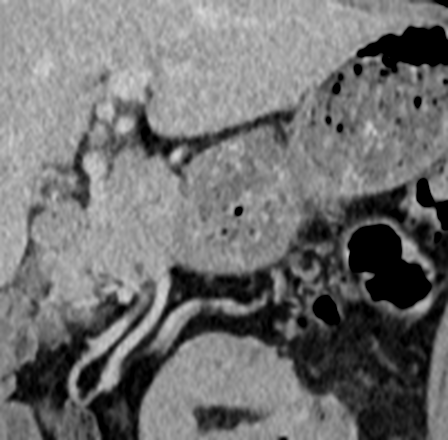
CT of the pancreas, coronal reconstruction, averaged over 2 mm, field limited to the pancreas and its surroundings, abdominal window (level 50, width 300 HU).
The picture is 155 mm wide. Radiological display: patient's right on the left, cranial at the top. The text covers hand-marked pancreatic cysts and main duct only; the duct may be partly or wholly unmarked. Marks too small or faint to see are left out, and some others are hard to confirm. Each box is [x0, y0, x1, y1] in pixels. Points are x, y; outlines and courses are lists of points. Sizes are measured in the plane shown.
The main pancreatic duct is cut across, about 3 mm in diameter. Main duct at (157, 198).